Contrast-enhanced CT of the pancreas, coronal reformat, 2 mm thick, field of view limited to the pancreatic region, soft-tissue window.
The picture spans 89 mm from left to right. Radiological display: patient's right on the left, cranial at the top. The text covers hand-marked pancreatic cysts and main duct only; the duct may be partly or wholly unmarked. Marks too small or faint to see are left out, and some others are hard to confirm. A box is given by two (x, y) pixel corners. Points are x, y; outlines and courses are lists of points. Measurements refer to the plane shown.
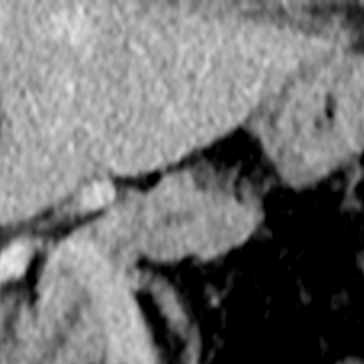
This plane shows a cystic lesion in the pancreas, about 9 by 8 mm. It measures about 20 HU. The main duct is cut in three separate segments on this plane, 2 to 4 mm in caliber. Outline of the cyst: (200, 160) (209, 162) (225, 174) (226, 179) (213, 191) (200, 191) (193, 183) (193, 171). First duct segment: (61, 338). Position of the second duct segment: (71, 318). The third duct segment runs through (168, 219) (188, 215).